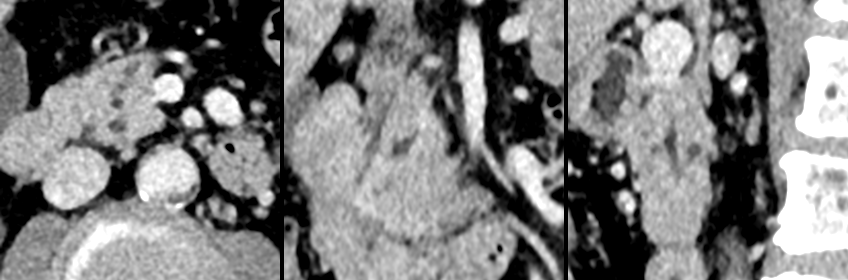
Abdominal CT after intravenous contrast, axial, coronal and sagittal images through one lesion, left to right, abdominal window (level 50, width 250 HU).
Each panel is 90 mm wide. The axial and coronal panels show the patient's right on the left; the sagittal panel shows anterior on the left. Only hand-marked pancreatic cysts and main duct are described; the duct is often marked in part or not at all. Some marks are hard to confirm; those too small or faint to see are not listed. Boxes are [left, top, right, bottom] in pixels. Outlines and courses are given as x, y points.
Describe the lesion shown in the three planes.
The three planes cross in a pancreatic cyst. On these planes it measures about 7 mm transverse, 4 mm anteroposterior and 6 mm craniocaudal. Cyst on the axial panel at [108, 119, 125, 132]. Cyst on the coronal panel at [391, 138, 411, 155]. Position of the cyst on the sagittal panel: [687, 143, 700, 159].